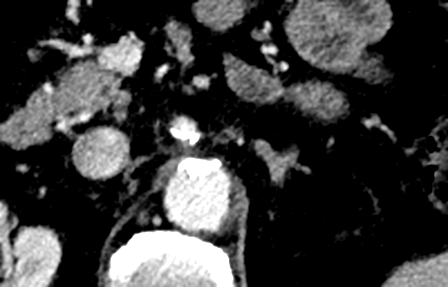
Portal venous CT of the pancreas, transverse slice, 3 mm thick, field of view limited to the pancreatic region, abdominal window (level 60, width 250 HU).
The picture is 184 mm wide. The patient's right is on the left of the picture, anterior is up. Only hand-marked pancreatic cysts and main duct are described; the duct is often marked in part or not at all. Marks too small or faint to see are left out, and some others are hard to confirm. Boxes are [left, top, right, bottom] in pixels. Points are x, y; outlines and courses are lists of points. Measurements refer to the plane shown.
On this image: This slice does not pass through a cyst. The main pancreatic duct is cut across, about 4 mm in caliber. Main duct: (105, 88).
IMPRESSION: Main pancreatic duct up to about 4 mm in this view.